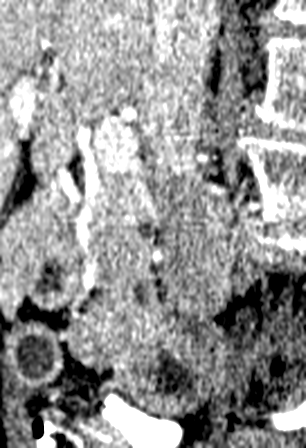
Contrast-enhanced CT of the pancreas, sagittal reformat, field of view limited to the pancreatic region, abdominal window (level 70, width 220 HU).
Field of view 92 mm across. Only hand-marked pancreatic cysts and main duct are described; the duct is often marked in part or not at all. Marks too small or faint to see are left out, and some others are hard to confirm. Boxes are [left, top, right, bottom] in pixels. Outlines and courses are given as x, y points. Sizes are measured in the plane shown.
This plane does not pass through a cyst. The main pancreatic duct is cut across, about 3 mm wide. Main duct: (139, 292).